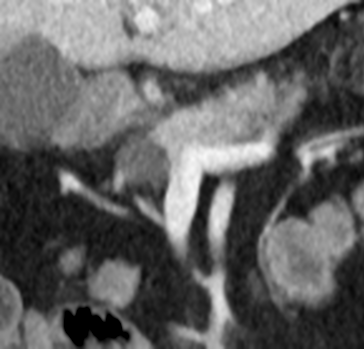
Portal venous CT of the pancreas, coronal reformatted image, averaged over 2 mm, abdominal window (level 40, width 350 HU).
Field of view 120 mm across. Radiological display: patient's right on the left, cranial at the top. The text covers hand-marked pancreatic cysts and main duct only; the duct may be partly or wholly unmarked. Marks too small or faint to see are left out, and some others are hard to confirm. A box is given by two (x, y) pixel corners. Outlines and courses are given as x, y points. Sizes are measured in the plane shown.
{"cysts": "A cyst is seen in the pancreas; it measures about 1.9 x 1.5 cm here.", "measurements": "It measures about 10 HU.", "position": "Position of the cyst: (115, 131)-(168, 184).", "impression": "19 mm cyst in the pancreas."}